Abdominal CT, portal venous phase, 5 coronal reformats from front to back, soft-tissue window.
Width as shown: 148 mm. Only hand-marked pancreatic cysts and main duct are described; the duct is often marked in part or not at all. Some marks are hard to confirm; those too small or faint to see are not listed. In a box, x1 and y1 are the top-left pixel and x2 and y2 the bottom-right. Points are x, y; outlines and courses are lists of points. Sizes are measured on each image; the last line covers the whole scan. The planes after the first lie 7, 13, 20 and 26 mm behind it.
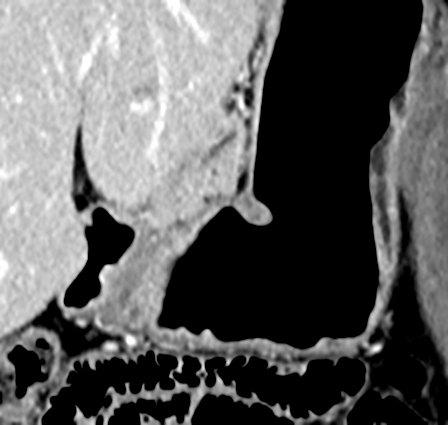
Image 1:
This plane does not pass through a cyst. The main pancreatic duct runs in this plane for about 15 mm, about 4 mm in caliber. The main duct runs through 205,161 229,134.
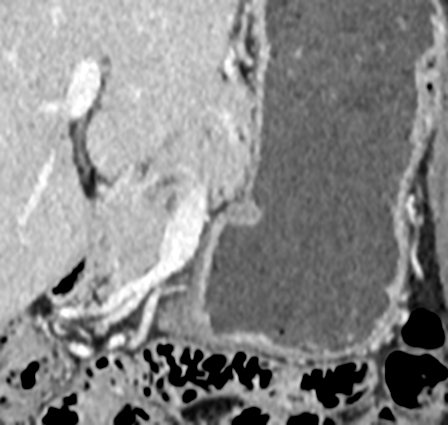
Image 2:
This plane does not pass through a cyst. The main pancreatic duct meets this plane in two places, about 3 mm in diameter. First duct segment at (165, 181). Position of the second duct segment: (241, 138).
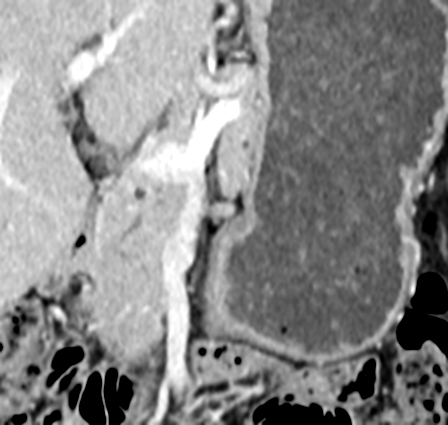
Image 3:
No pancreatic cyst is seen on this plane. The main pancreatic duct meets this plane in three places, 2 to 4 mm in diameter. First duct segment at (139, 193). Second duct segment: (136, 223). Third duct segment: (246, 144).
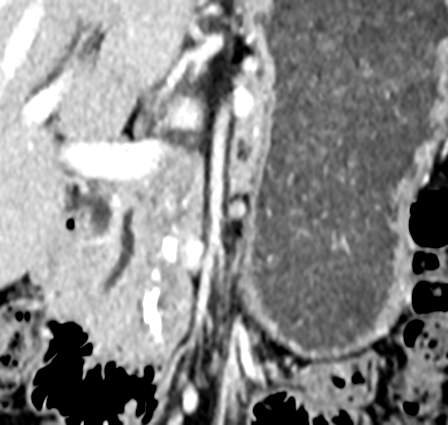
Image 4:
This plane shows a cyst in the pancreas, about 8 by 5 mm. The main duct can be followed for about 30 mm on this plane, about 4 mm wide. Cyst at x1=237 y1=139 x2=250 y2=161. The main duct runs through 107,284 122,263 127,238 130,212.
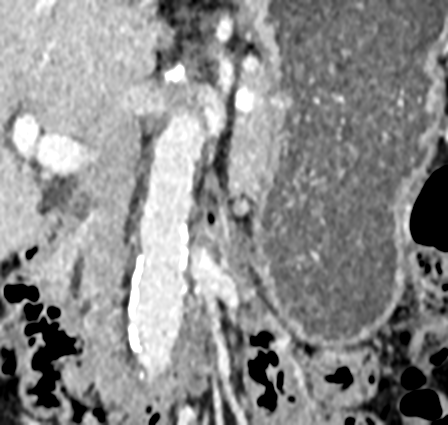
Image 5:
This plane does not pass through a cyst. The main duct crosses this plane, about 4 mm in diameter. Main duct at (84, 308).
Summary: Pancreatic cyst, up to 9 mm. The main duct measures up to about 4 mm.